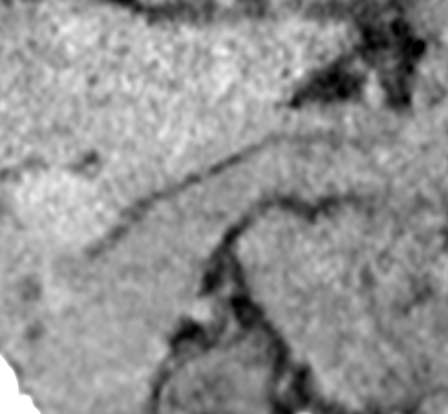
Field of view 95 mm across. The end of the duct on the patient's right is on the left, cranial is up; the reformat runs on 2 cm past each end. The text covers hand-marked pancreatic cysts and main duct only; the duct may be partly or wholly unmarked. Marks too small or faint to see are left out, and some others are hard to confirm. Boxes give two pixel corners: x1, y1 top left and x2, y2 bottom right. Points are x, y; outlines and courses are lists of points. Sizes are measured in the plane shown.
Abdominal CT, portal venous phase, curved planar reformat along the main pancreatic duct, soft-tissue window.
- Main duct: The longest visible stretch of the main duct spans about 35 mm, with two further segments on this reformat; it is 2 to 4 mm in diameter.
- Position: Position of the first duct segment: (34, 332). The second duct segment runs through 93,249 125,224 156,197 193,180. Course of the third duct segment: 215,170 250,153 286,138 312,143 358,144.
- Impression: Main duct up to about 4 mm wide where seen.